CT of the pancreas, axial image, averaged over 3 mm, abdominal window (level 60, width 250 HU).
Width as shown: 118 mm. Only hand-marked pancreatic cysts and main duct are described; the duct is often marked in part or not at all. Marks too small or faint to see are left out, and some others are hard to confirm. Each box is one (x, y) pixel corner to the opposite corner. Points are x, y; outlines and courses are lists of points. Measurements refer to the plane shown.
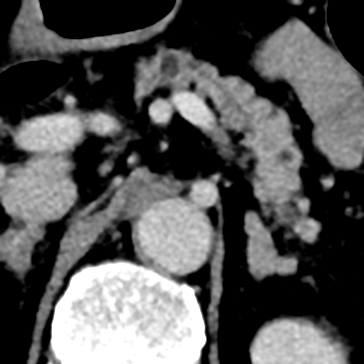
On this image: This slice shows two cysts in the pancreas. They are listed from left to right on the picture. The first is about 8 x 6 mm. The second is about 6 x 5 mm. The first measures about 0 HU. The main duct crosses this plane, about 2 mm in diameter. First cyst at (160, 53) to (178, 77). Position of the second cyst: (277, 149) to (291, 164). Position of the main duct: (225, 93).
Impression: Two cystic lesions of the pancreas on this image. Main pancreatic duct up to about 2 mm in this view.